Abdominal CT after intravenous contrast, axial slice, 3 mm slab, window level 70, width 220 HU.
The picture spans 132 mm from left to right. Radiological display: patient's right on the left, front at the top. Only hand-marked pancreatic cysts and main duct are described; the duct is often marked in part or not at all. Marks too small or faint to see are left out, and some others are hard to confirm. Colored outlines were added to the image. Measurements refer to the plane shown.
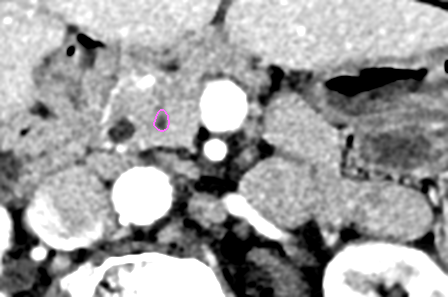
The pink outline marks the main pancreatic duct. No pancreatic cyst is seen on this slice. The main duct crosses this plane, about 4 mm wide.